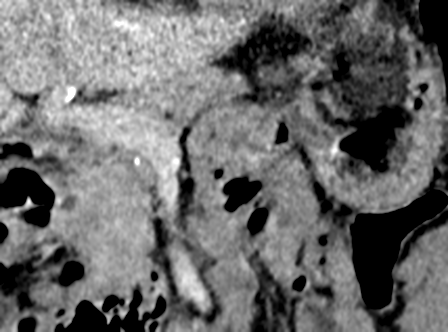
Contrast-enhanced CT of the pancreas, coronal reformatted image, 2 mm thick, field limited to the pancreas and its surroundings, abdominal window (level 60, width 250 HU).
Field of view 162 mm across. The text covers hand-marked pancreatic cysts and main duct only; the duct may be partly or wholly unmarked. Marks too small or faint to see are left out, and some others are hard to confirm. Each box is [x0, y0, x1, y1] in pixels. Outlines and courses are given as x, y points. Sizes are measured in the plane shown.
Findings: There is a pancreatic cystic lesion, measuring about 6 x 4 mm on this plane. The main duct is cut in two separate segments on this plane, about 2 mm in caliber. Position of the cyst: [62, 196, 74, 210]. Position of the first duct segment: (114, 146). Position of the second duct segment: (191, 88).
IMPRESSION: Pancreatic cystic lesion. Main pancreatic duct up to about 2 mm in this view.